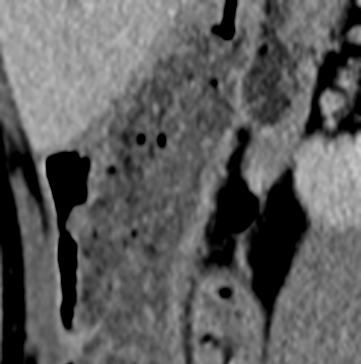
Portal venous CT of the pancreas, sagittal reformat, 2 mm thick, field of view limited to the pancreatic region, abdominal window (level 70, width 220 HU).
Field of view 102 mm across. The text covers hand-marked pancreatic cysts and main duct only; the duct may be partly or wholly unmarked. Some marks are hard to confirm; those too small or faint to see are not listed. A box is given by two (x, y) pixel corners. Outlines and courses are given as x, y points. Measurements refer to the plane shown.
FINDINGS: Pancreatic cyst, about 24 x 13 mm in this plane. Its attenuation is about 5 HU. Position of the cyst: (245, 42)-(290, 124).
Impression: 24 mm cyst in the pancreas.